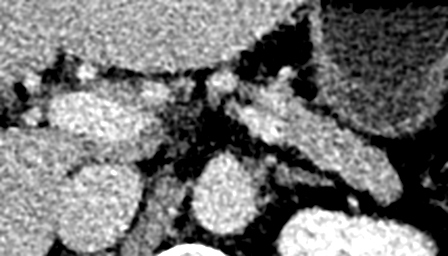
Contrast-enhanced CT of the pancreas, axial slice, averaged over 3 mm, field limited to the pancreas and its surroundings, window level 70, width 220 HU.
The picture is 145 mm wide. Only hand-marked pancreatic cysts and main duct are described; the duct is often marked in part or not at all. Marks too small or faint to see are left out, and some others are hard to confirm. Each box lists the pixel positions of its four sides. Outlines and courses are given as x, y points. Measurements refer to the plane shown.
No pancreatic cyst is seen on this slice. The main pancreatic duct is cut across, about 2 mm in caliber. Main duct: (338, 145).